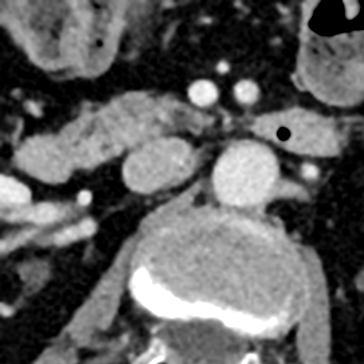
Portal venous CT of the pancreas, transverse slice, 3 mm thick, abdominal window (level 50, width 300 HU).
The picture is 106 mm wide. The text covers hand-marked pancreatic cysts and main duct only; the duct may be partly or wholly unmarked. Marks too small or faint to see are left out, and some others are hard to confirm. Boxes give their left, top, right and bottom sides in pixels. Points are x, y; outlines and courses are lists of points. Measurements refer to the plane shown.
- Cysts: There is a pancreatic cyst, measuring about 7 x 6 mm on this slice.
- Position: Cyst at left=170, top=108, right=191, bottom=128.
- Impression: Cyst in the pancreas.